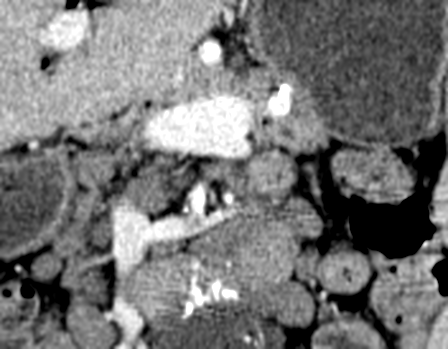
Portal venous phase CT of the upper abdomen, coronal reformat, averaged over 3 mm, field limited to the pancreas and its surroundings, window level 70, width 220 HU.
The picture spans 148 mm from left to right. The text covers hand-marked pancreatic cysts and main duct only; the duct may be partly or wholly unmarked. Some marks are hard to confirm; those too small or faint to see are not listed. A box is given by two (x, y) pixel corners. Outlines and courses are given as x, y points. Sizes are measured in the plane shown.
Description: This plane does not pass through a cyst. The main pancreatic duct is cut across, about 3 mm wide. Main duct: (286, 132).
Conclusion: Main duct up to about 3 mm wide where seen.